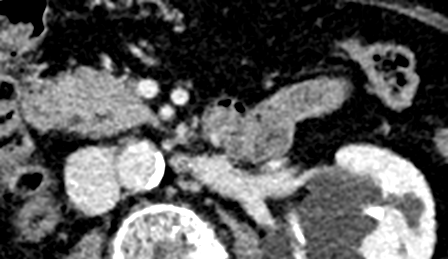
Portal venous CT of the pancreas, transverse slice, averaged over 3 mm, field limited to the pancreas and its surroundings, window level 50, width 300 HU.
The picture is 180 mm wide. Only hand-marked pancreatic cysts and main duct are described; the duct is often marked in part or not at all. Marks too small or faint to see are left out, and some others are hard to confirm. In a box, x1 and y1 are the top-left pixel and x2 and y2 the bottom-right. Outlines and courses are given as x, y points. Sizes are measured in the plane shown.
- Cysts: No pancreatic cyst is seen on this slice.
- Main duct: The main pancreatic duct is cut across, about 4 mm wide.
- Position: Main duct at (108, 115).
- Impression: Main duct up to about 4 mm wide where seen.